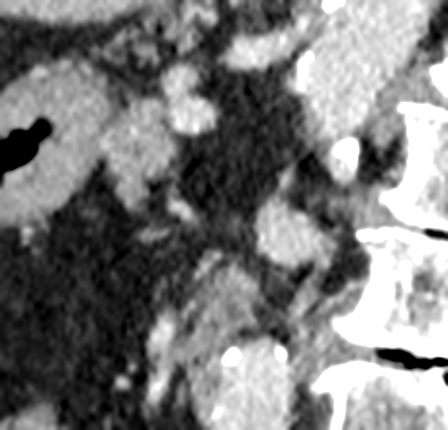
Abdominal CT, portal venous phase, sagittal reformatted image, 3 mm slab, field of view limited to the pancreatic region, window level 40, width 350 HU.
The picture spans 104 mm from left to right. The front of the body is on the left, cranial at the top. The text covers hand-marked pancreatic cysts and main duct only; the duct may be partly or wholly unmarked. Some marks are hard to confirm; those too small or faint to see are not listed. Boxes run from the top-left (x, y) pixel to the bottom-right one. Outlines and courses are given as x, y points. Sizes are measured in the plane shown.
This plane does not pass through a cyst. The main pancreatic duct is cut across, about 2 mm in diameter. Position of the main duct: (137, 154).